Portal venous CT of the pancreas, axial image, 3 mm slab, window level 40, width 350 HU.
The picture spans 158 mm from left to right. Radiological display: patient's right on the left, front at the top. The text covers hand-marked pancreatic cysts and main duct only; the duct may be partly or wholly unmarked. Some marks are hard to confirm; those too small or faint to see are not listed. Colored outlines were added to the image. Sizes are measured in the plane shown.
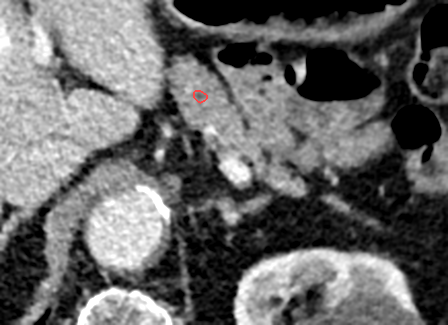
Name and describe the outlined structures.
The red outline marks the main pancreatic duct. This slice does not pass through a cyst. The main pancreatic duct is cut across, about 3 mm in caliber.